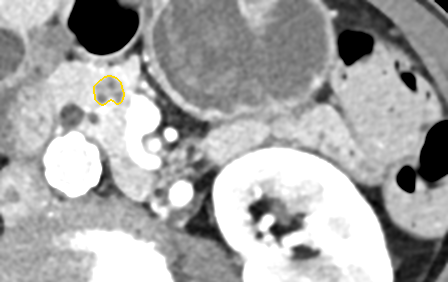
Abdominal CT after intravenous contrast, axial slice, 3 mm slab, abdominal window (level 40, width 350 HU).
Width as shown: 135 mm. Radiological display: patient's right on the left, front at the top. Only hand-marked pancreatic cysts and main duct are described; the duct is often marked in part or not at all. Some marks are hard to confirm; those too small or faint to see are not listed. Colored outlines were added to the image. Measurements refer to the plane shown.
{"outlines": "The yellow outline marks a pancreatic cyst.", "cysts": "This slice shows a cyst in the pancreas, about 9 mm.", "measurements": "It measures about 105 HU, against about 185 HU in the tissue around it.", "impression": "Cyst in the pancreas."}